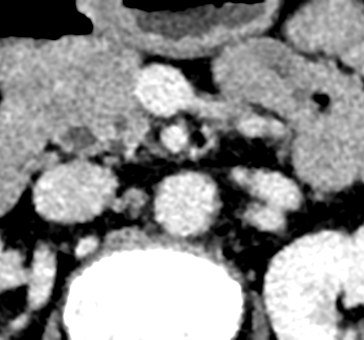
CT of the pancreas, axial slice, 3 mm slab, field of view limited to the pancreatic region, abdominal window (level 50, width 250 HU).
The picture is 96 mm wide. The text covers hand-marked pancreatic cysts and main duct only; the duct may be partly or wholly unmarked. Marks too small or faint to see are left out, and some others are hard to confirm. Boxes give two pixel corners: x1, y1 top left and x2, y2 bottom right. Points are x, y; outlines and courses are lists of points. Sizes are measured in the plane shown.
Description: Pancreatic cyst, about 5 mm in this plane. The distance from it to the main pancreatic duct is about 4 mm. The main pancreatic duct is cut across, about 3 mm in caliber. Cyst: (113, 152). Position of the main duct: (119, 123).
IMPRESSION: Pancreatic cyst. Main duct up to about 3 mm wide where seen.